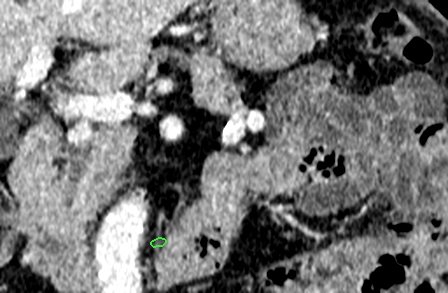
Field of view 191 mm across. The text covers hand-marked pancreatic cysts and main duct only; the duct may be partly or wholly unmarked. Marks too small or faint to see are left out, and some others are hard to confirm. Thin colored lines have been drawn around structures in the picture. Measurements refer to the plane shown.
Abdominal CT after intravenous contrast, coronal reformatted image, 2 mm slab, field limited to the pancreas and its surroundings, abdominal window (level 50, width 300 HU).
{"outlines": "The green outline marks a pancreatic cyst.", "cysts": "There is a pancreatic cystic lesion, measuring about 6 x 3 mm on this plane.", "impression": "Cystic lesion in the pancreas."}